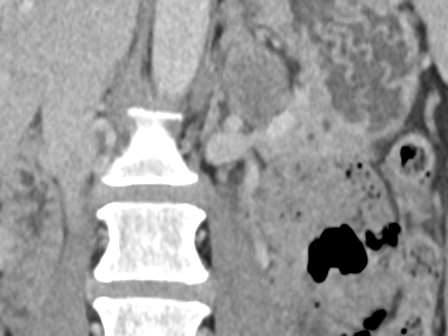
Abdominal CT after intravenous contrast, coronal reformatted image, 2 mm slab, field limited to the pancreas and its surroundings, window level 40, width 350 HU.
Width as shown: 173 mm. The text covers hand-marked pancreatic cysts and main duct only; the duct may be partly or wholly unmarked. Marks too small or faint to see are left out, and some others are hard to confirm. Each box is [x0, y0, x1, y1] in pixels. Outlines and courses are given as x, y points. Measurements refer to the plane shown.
- Main duct: The longest visible stretch of the main duct spans about 25 mm, with one further segment on this plane; it is 3 to 14 mm in caliber.
- Position: Position of the first duct segment: (259, 81). Position of the second duct segment: (310, 137).
- Impression: Main duct up to about 14 mm wide where seen.